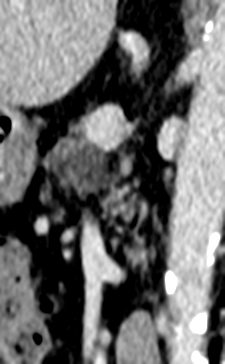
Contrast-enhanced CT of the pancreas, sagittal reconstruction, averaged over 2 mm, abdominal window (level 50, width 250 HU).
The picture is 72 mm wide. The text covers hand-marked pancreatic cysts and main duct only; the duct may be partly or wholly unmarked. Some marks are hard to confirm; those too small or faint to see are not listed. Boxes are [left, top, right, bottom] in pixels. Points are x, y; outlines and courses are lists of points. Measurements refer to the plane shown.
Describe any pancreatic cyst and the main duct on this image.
Pancreatic cystic lesion, about 23 x 16 mm in this plane. It measures about 10 HU. Cyst at [52, 141, 120, 192].